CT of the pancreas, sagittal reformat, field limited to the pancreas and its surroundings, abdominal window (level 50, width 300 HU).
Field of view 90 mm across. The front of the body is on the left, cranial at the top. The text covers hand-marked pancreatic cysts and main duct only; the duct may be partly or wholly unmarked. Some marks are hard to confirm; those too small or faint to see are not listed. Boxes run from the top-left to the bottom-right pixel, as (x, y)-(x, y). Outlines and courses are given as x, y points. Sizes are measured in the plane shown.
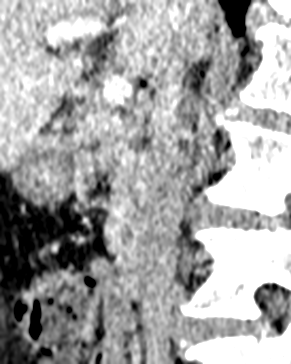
- Cysts: Pancreatic cystic lesion, about 6 x 5 mm in this plane.
- Measurements: The distance from it to the main pancreatic duct is about 10 mm.
- Main duct: The main pancreatic duct is cut across, about 2 mm in caliber.
- Position: Position of the cyst: (133, 136)-(150, 151). Position of the main duct: (96, 142).
- Impression: Pancreatic cystic lesion. Main pancreatic duct up to about 2 mm in this view.